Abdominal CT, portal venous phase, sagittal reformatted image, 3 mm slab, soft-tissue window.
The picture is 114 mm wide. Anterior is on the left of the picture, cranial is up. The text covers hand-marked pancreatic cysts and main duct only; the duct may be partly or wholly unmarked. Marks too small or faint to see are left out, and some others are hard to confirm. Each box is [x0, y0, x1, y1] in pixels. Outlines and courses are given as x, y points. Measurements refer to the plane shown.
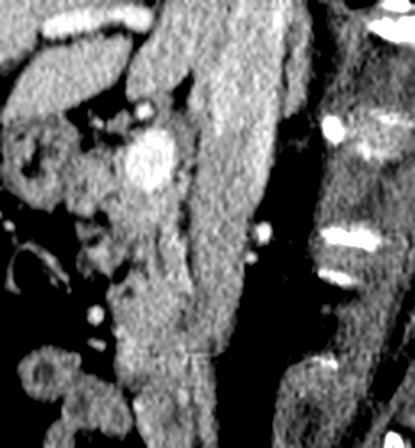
The main pancreatic duct meets this plane in two places, about 3 mm wide. Position of the first duct segment: (110, 167). Course of the second duct segment: 157,235 161,267.